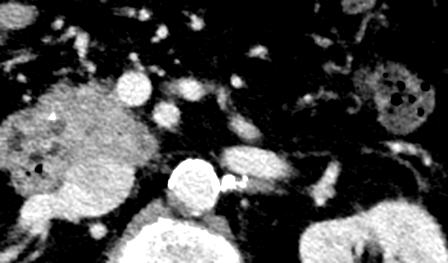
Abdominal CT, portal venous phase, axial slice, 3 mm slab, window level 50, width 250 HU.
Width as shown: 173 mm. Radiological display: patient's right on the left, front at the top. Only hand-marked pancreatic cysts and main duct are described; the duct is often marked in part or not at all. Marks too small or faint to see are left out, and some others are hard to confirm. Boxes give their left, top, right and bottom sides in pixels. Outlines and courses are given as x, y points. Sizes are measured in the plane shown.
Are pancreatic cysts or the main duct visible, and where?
No pancreatic cyst is seen on this slice. The main duct crosses this plane, about 3 mm in caliber. Main duct at (88, 131).